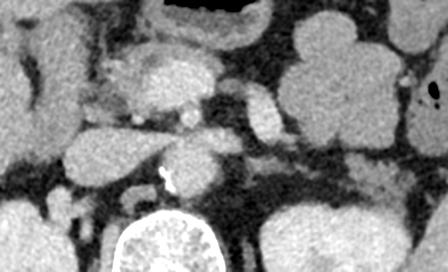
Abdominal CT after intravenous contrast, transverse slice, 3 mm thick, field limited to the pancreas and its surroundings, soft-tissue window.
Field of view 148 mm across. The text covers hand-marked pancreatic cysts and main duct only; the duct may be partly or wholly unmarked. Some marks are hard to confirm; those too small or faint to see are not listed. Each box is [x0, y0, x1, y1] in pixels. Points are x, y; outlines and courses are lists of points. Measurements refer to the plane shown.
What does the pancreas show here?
This slice does not pass through a cyst. The main pancreatic duct is cut across, about 4 mm in diameter. Main duct at (150, 60).